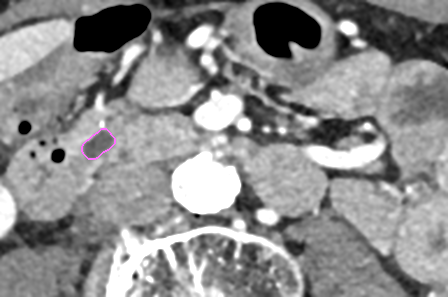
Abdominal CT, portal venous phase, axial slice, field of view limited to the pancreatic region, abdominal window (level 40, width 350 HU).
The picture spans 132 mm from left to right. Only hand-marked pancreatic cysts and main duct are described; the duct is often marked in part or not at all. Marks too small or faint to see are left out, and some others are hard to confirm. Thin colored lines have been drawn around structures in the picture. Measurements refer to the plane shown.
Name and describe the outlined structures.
The pink outline marks the main pancreatic duct. The main duct crosses this plane, about 5 mm in diameter.